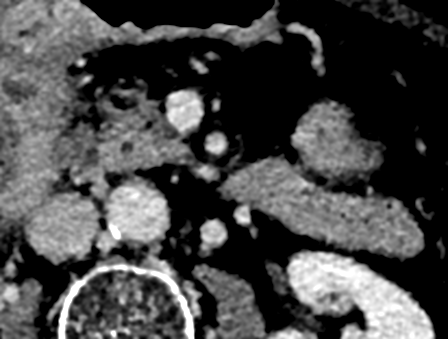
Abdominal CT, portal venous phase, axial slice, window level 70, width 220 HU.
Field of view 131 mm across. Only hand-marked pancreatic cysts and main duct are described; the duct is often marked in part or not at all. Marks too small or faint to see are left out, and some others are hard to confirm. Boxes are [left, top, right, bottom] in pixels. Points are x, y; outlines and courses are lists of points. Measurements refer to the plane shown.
Findings: Pancreatic cyst, about 4 mm in this plane. It lies about 5 mm from the main duct. The main duct crosses this plane, about 3 mm wide. Cyst: (149, 124). Main duct at (127, 146).
IMPRESSION: Cyst in the pancreas. Main duct up to about 3 mm wide where seen.